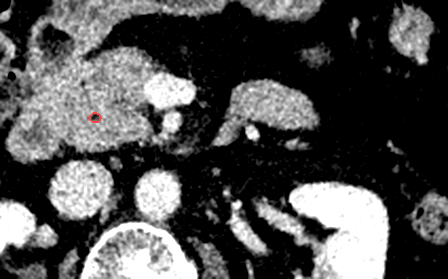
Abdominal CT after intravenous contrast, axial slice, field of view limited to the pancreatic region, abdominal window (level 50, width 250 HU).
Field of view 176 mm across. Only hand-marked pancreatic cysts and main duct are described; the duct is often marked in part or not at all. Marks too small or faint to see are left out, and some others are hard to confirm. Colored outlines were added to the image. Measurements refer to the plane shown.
{"outlines": "The structure outlined in red is a cystic lesion of the pancreas.", "cysts": "A cyst is seen in the pancreas; it measures about 4 mm here.", "impression": "Pancreatic cyst."}